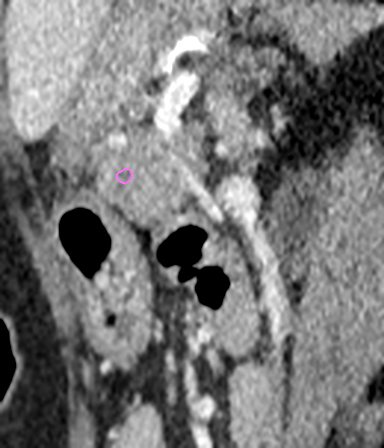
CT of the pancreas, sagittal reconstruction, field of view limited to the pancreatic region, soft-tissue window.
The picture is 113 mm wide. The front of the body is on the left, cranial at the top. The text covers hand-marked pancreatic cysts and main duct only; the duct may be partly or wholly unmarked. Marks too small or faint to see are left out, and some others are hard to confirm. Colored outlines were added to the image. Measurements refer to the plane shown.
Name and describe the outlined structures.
The structure outlined in pink is the main pancreatic duct. No pancreatic cyst is seen on this plane. The main duct crosses this plane, about 3 mm wide.